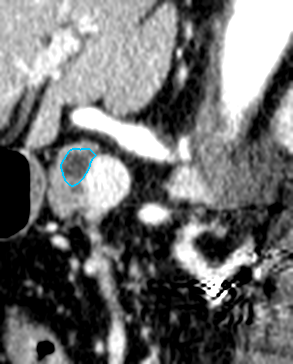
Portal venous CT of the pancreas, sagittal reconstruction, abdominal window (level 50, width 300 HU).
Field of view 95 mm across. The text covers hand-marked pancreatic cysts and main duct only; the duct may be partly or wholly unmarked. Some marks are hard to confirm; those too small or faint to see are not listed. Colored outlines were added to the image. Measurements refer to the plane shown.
The blue outline marks a pancreatic cyst. This plane shows a cystic lesion in the pancreas, about 13 by 8 mm. It measures about 10 HU.